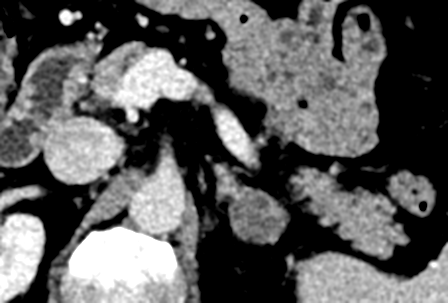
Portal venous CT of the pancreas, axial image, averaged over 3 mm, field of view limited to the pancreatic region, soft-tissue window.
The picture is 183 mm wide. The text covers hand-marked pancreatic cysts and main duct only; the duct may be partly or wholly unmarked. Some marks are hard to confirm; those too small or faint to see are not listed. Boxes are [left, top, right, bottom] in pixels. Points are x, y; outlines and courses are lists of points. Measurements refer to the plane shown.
- Main duct: The main pancreatic duct is cut across, about 4 mm in caliber.
- Position: Main duct at (123, 66).
- Impression: Main duct up to about 4 mm wide where seen.